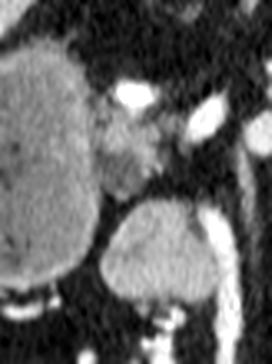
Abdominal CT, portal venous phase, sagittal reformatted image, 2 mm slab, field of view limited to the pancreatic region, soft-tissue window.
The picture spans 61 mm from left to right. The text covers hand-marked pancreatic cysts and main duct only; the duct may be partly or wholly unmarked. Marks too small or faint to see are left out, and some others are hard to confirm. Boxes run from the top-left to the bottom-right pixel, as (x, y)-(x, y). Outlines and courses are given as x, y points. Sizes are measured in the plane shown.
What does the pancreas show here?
This plane shows a cyst in the pancreas, about 1.1 x 1.0 cm. It measures about 5 HU. The edge of the cyst runs through (124, 149) (136, 157) (145, 180) (134, 191) (115, 194) (101, 184) (99, 177) (107, 157).